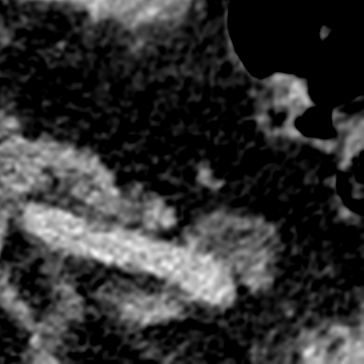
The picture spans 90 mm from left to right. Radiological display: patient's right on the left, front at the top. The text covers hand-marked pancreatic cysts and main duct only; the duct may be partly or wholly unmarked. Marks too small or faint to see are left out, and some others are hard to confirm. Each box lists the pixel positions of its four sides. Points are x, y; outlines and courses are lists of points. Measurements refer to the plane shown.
Abdominal CT, portal venous phase, axial slice, 3 mm slab, field of view limited to the pancreatic region, window level 50, width 300 HU.
- Cysts: This slice shows a cyst in the pancreas, about 19 x 10 mm.
- Measurements: It measures about -5 HU.
- Position: Cyst: left=196, top=213, right=269, bottom=255.
- Impression: 19 mm cyst in the pancreas.